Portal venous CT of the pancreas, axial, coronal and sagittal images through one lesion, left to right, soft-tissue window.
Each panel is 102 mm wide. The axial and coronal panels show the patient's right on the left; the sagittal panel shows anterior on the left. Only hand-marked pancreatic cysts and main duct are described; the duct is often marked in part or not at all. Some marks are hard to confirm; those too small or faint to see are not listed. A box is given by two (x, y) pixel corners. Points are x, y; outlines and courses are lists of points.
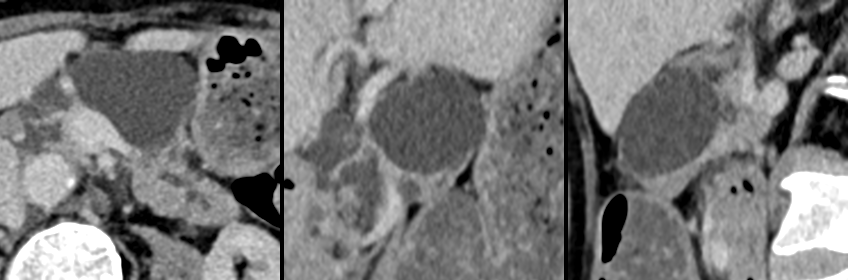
The three planes cross in a pancreatic cyst. On these planes it measures about 46 mm transverse, 40 mm anteroposterior and 41 mm craniocaudal. Its volume is about 42 mL. It extends beyond these planes, to about 79 mm at its longest. Its attenuation is about 10 HU; the surrounding tissue measures about 70 HU. The main duct can be seen on the axial panel, about 4 mm in caliber. The edge of the cyst on the axial panel runs through (108, 51) (176, 52) (184, 58) (195, 71) (197, 75) (197, 90) (195, 96) (182, 117) (175, 135) (165, 146) (154, 150) (143, 150) (132, 146) (122, 137) (104, 115) (88, 107) (79, 98) (73, 79) (76, 64) (80, 59) (89, 54). The edge of the cyst on the coronal panel runs through (442, 69) (459, 71) (476, 89) (478, 94) (474, 102) (475, 107) (485, 116) (483, 132) (479, 140) (464, 153) (465, 160) (458, 161) (452, 166) (431, 175) (405, 171) (389, 160) (385, 151) (379, 148) (373, 140) (368, 130) (371, 113) (375, 105) (383, 102) (386, 91) (407, 87) (416, 77). Outline of the cyst on the sagittal panel: (703, 68) (724, 69) (720, 78) (720, 83) (715, 87) (719, 119) (716, 131) (709, 144) (691, 162) (683, 165) (679, 169) (657, 177) (648, 179) (628, 169) (621, 161) (623, 149) (621, 141) (616, 136) (616, 131) (627, 102) (641, 87) (659, 74) (673, 69) (688, 69) (694, 71).